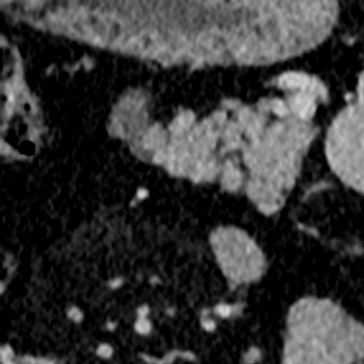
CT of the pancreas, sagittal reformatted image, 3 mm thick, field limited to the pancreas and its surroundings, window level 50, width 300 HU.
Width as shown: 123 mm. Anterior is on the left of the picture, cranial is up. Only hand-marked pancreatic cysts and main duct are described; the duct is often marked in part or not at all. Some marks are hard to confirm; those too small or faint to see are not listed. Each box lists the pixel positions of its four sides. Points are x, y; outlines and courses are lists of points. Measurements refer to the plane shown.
On this image: Pancreatic cyst, about 11 by 10 mm in this plane. The edge of the cyst runs through (133, 103) (138, 106) (144, 116) (144, 120) (139, 127) (132, 132) (128, 132) (119, 126) (113, 125) (113, 110).
Conclusion: Cyst in the pancreas.